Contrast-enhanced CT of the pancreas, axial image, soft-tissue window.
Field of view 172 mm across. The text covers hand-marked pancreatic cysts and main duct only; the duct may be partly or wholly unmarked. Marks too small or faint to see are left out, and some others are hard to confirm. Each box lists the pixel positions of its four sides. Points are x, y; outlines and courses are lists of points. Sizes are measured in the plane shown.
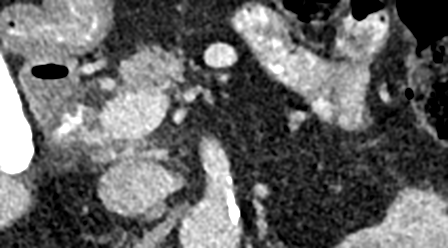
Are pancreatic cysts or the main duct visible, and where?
No pancreatic cyst is seen on this slice. The main pancreatic duct is cut across, about 2 mm in caliber. Position of the main duct: (150, 67).